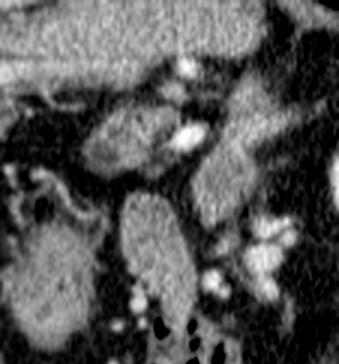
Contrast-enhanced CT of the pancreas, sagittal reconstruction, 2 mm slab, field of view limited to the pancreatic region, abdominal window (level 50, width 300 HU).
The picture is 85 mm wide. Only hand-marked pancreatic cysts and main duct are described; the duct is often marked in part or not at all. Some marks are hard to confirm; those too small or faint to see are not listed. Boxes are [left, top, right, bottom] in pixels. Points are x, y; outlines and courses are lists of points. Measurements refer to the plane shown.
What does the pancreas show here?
Pancreatic cystic lesion, about 7 by 5 mm in this plane. Cyst: [90, 141, 116, 163].